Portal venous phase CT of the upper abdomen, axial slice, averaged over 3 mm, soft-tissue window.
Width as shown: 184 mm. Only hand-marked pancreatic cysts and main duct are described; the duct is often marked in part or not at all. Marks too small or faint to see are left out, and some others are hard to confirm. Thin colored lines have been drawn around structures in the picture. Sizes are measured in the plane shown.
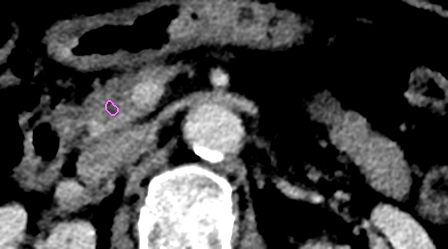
The structure outlined in pink is the main pancreatic duct. This slice does not pass through a cyst. The main duct crosses this plane, about 4 mm in diameter.